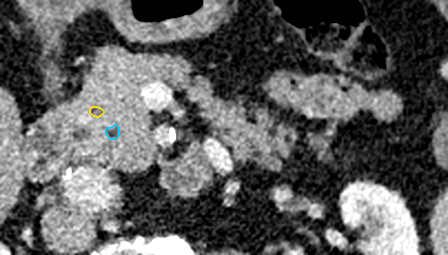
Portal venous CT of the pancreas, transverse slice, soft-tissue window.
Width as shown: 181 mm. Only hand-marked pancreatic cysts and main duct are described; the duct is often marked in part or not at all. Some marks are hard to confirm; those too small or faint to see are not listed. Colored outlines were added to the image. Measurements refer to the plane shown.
On this image: The structure outlined in yellow is a cystic lesion of the pancreas. The structure outlined in blue is the main pancreatic duct. This slice shows a cyst in the pancreas, about 5 mm. It lies about 7 mm from the main duct. The main pancreatic duct is cut across, about 4 mm in diameter.
IMPRESSION: Cyst in the pancreas. Main pancreatic duct up to about 4 mm in this view.